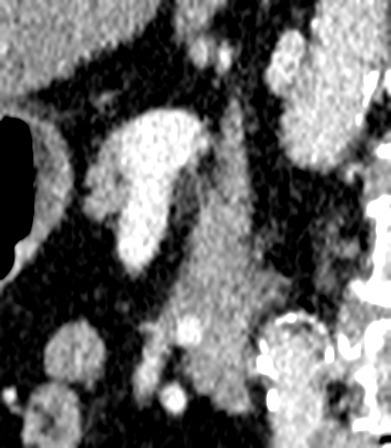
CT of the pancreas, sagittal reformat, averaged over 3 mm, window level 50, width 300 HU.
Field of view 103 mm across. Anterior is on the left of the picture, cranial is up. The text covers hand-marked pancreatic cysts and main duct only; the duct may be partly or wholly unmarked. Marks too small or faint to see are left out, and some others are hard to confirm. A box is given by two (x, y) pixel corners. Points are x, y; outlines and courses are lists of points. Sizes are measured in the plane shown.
{"cysts": "No pancreatic cyst is seen on this plane.", "main duct": "The main pancreatic duct is cut across, about 4 mm in diameter.", "position": "Main duct: (118, 179).", "impression": "Main duct up to about 4 mm wide where seen."}